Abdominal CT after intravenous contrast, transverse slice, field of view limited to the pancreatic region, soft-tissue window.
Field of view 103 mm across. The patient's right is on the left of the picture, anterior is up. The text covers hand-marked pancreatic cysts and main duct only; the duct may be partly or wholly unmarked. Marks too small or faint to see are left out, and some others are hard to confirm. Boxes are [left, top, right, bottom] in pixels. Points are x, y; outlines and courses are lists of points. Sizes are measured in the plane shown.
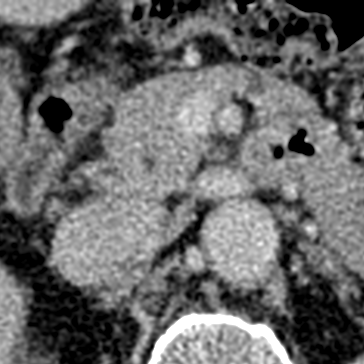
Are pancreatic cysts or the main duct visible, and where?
There is a pancreatic cystic lesion, measuring about 7 x 6 mm on this slice. The main duct crosses this plane, about 3 mm in diameter. Cyst: [245, 71, 264, 94]. Main duct: (149, 163).